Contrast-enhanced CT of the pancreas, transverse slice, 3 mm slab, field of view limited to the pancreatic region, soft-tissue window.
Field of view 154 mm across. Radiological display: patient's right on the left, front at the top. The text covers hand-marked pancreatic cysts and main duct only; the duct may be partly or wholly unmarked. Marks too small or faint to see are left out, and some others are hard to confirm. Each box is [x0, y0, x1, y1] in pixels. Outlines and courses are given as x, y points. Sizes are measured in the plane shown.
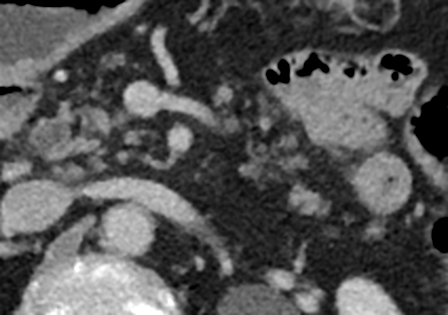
Pancreatic cystic lesion, about 10 by 6 mm in this plane. Position of the cyst: [252, 161, 278, 179].